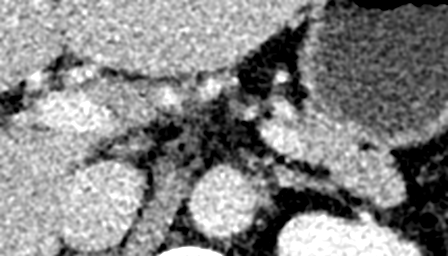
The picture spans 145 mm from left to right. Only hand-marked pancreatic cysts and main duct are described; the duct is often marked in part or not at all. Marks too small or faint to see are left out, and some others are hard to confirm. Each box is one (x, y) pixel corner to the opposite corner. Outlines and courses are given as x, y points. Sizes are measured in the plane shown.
Portal venous phase CT of the upper abdomen, transverse slice, 3 mm slab, field of view limited to the pancreatic region, soft-tissue window.
Description: This slice does not pass through a cyst. The main duct crosses this plane, about 2 mm in caliber. Position of the main duct: (357, 165).
Summary: Main duct up to about 2 mm wide where seen.